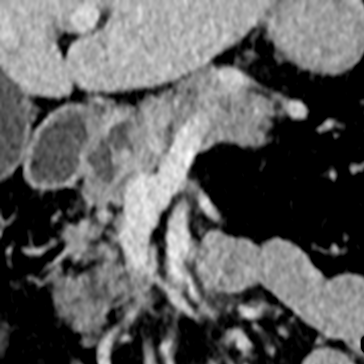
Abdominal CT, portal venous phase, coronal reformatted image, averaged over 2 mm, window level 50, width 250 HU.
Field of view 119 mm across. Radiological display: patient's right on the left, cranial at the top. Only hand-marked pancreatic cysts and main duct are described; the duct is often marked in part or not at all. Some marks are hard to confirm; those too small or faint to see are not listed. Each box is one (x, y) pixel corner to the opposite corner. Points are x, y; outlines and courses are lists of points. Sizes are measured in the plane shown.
A cyst is seen in the pancreas; it measures about 21 by 10 mm here. It measures about 15 HU, against about 65 HU in the tissue around it. The edge of the cyst runs through 123,122 128,123 129,126 127,141 112,145 111,161 115,167 115,172 109,182 104,182 94,174 94,169 88,162 87,156 107,138 114,125.